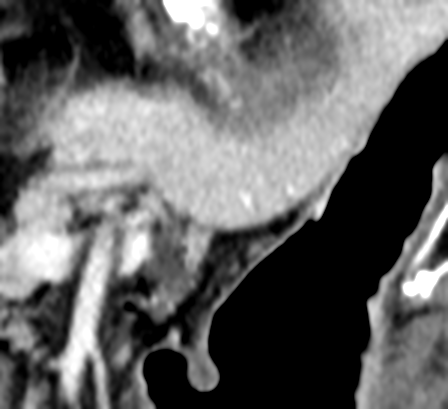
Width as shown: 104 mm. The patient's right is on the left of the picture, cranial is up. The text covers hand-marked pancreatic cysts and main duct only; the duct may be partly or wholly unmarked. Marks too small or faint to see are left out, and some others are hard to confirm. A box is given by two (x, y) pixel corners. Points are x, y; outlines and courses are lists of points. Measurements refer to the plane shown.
Abdominal CT, portal venous phase, coronal reconstruction, averaged over 2 mm, field limited to the pancreas and its surroundings, window level 50, width 250 HU.
{"cysts": "A cyst is seen in the pancreas; it measures about 1.7 x 1.0 cm here.", "measurements": "Its attenuation is about 10 HU.", "position": "Outline of the cyst: (157, 221) (167, 228) (167, 241) (173, 252) (185, 264) (187, 283) (183, 289) (169, 292) (159, 280) (149, 279) (143, 273) (143, 263) (149, 257) (152, 248) (153, 225).", "impression": "Pancreatic cyst."}